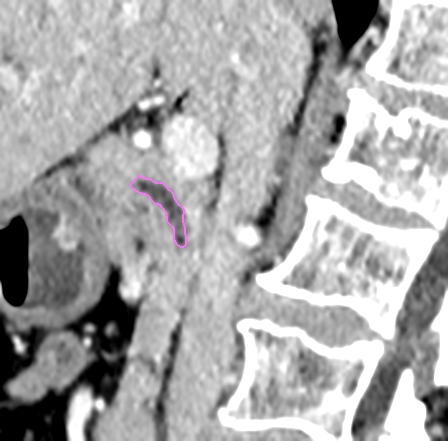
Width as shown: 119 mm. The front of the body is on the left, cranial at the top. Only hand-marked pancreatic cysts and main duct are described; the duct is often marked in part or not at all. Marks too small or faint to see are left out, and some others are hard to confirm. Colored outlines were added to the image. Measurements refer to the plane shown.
Abdominal CT after intravenous contrast, sagittal reformat, 2 mm thick, field of view limited to the pancreatic region, soft-tissue window.
- Outlines: The pink outline marks the main pancreatic duct.
- Cysts: No pancreatic cyst is seen on this plane.
- Main duct: The main pancreatic duct runs in this plane for about 25 mm, about 4 mm wide.
- Impression: Main pancreatic duct up to about 4 mm in this view.